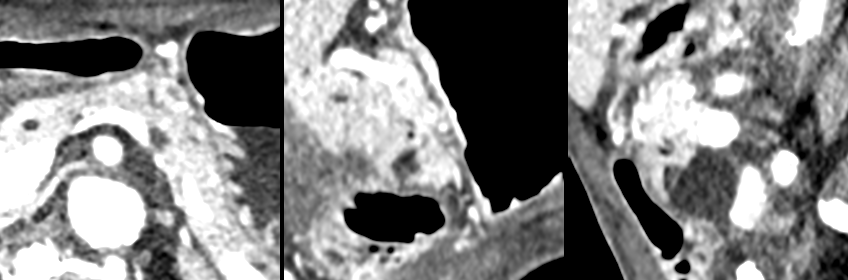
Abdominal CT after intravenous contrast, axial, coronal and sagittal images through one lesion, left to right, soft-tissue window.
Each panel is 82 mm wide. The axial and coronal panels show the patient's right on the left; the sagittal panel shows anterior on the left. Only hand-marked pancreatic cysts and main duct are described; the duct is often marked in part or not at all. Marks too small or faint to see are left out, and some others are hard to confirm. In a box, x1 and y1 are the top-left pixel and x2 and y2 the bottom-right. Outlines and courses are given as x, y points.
{"lesion": "The three planes cross in a pancreatic cyst. On these planes it measures about 2 mm transverse, 3 mm anteroposterior and 4 mm craniocaudal. One further cyst is also in view.", "main duct": "The main pancreatic duct is visible on the axial, coronal and sagittal panels, 2 to 4 mm in caliber. The lesion lies less than 1 mm from the main pancreatic duct.", "position": "Position of the cyst on the axial panel: (151, 97). Cyst on the coronal panel: (410, 132). Cyst on the sagittal panel: (664, 150).", "impression": "Pancreatic cyst, up to 4 mm."}